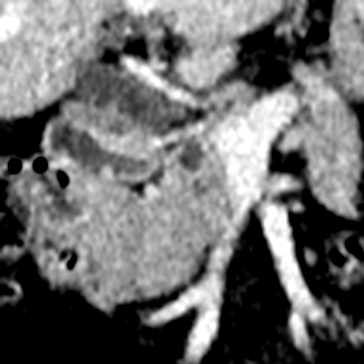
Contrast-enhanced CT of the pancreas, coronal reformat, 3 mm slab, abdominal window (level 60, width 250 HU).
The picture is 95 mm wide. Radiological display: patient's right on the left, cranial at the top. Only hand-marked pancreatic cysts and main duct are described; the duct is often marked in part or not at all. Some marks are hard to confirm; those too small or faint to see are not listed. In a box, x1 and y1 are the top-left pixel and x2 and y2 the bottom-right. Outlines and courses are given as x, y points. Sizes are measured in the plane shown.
A cystic lesion is seen in the pancreas; it measures about 7 by 5 mm here. The main duct crosses this plane, about 3 mm in caliber. Cyst: x1=180 y1=148 x2=199 y2=172. Main duct at (199, 187).